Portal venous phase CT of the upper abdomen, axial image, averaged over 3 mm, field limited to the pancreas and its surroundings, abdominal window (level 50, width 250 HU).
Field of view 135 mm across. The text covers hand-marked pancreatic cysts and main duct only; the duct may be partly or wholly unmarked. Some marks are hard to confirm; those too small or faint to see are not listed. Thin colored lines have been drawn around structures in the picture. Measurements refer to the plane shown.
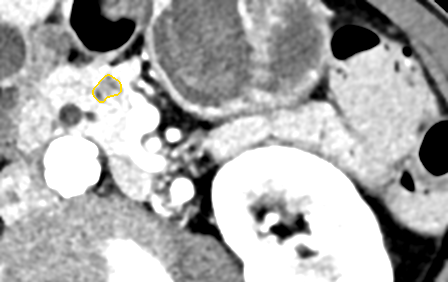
- Outlines: The structure outlined in yellow is a cystic lesion of the pancreas.
- Cysts: A cyst is seen in the pancreas; it measures about 8 by 6 mm here.
- Impression: Cyst in the pancreas.